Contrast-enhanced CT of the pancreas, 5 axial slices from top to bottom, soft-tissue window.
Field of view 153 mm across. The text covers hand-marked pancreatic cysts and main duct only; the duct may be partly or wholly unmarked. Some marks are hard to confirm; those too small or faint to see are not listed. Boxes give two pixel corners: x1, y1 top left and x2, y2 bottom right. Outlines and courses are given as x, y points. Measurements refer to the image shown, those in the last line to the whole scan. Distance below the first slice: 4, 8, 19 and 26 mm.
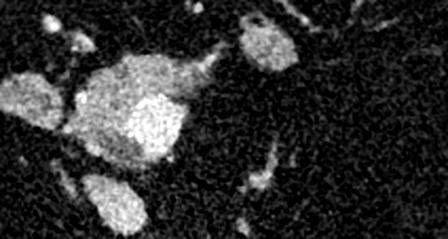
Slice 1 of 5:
There are two pancreatic cysts in view. They are listed from left to right, the upper first where one lies above another. The first measures about 4 mm. The second is about 17 x 8 mm. First cyst at (114, 105). Second cyst: x1=97 y1=130 x2=141 y2=160.
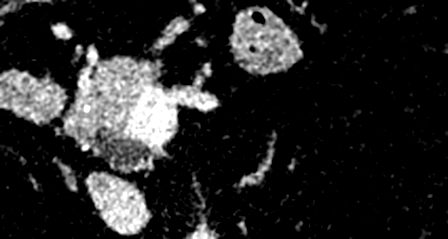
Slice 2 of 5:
This slice shows a cyst in the pancreas, about 21 by 10 mm. Cyst at x1=88 y1=128 x2=148 y2=168.
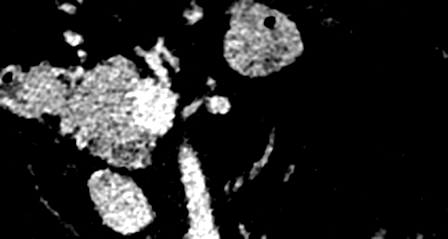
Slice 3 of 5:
This slice shows a cyst in the pancreas, about 12 by 8 mm. Cyst: x1=112 y1=138 x2=142 y2=162.
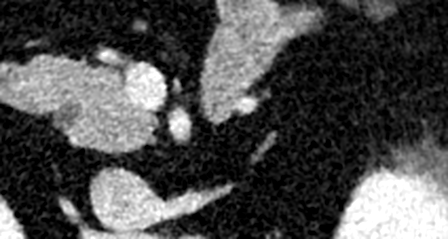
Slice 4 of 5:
Pancreatic cyst, about 10 by 8 mm in this plane. Its attenuation is about 20 HU. Position of the cyst: x1=55 y1=102 x2=80 y2=124.
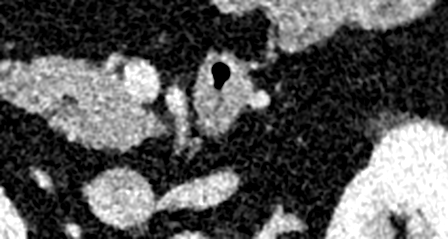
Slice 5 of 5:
This slice shows a cyst in the pancreas, about 8 x 7 mm. Its attenuation is about 45 HU. Cyst: x1=56 y1=101 x2=78 y2=119.
Conclusion: Three cystic lesions of the pancreas, the largest 22 mm.